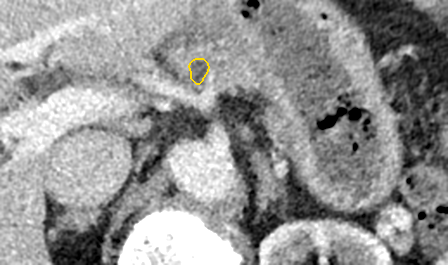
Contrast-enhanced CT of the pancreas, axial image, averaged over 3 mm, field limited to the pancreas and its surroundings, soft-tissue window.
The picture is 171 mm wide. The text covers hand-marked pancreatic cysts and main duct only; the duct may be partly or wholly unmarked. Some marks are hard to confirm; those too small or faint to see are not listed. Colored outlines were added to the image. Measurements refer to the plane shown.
FINDINGS: The yellow outline marks a pancreatic cyst. A cyst is seen in the pancreas; it measures about 9 x 7 mm here. It measures about 25 HU, against about 95 HU in the tissue around it.
Conclusion: Cyst in the pancreas.